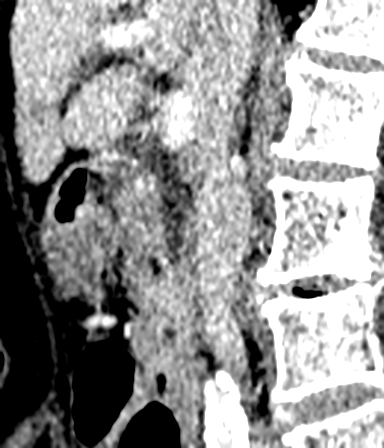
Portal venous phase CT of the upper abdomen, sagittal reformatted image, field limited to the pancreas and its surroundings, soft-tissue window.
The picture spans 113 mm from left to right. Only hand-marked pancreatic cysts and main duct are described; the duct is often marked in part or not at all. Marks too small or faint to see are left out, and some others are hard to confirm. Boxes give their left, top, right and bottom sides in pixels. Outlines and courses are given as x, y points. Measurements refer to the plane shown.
{"cysts": "This plane does not pass through a cyst.", "main duct": "The main pancreatic duct is cut across, about 3 mm wide.", "position": "Main duct at (169, 333).", "impression": "Main duct up to about 3 mm wide where seen."}